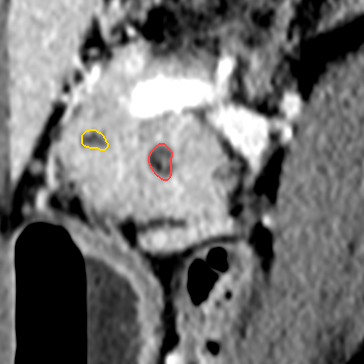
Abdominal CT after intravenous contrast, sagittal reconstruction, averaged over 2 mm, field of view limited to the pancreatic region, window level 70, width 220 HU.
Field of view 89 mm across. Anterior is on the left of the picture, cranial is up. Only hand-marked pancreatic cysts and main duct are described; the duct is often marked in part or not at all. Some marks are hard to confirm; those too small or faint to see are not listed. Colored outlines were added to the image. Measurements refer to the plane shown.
On this image: The structure outlined in red is a cystic lesion of the pancreas. The structure outlined in yellow is the main pancreatic duct. Pancreatic cyst, about 8 x 5 mm in this plane. The main pancreatic duct is cut across, about 3 mm in caliber.
Summary: Pancreatic cyst, up to 8 mm. Main duct up to about 3 mm wide where seen.